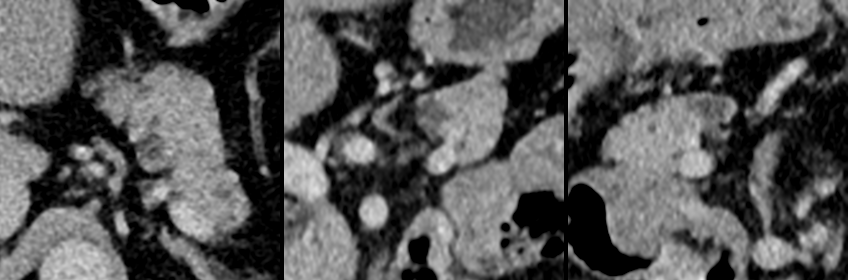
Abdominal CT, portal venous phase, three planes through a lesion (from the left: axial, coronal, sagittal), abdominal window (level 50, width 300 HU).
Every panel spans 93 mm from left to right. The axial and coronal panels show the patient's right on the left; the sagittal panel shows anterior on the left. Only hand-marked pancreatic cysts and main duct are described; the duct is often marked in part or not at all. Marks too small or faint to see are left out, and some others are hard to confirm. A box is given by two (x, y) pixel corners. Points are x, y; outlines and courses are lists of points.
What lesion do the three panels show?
The three planes cross in a pancreatic cystic lesion. Dimensions on these planes: 10 (transverse) x 14 (AP) x 12 (craniocaudal) mm. Its volume is about 0.58 mL. Its attenuation is about 5 HU. The main pancreatic duct is visible on the sagittal panel, about 2 mm wide. Cyst on the axial panel: (136, 120)-(163, 159). Cyst on the coronal panel at (417, 96)-(447, 132). Cyst on the sagittal panel at (687, 95)-(727, 129).